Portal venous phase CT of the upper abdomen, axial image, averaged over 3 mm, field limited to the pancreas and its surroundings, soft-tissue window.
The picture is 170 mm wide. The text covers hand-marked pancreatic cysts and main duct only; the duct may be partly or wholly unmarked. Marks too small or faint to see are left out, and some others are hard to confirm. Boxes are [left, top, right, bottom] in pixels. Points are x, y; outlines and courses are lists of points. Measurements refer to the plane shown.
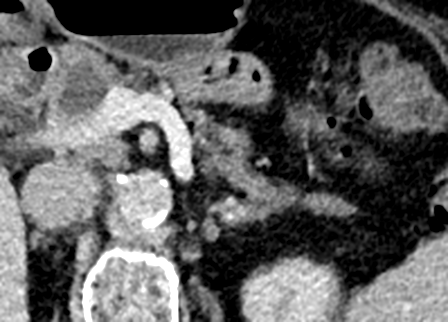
A cystic lesion is seen in the pancreas; it measures about 23 by 17 mm here. It measures about 30 HU, against about 80 HU in the tissue around it. Position of the cyst: [58, 57, 107, 115].